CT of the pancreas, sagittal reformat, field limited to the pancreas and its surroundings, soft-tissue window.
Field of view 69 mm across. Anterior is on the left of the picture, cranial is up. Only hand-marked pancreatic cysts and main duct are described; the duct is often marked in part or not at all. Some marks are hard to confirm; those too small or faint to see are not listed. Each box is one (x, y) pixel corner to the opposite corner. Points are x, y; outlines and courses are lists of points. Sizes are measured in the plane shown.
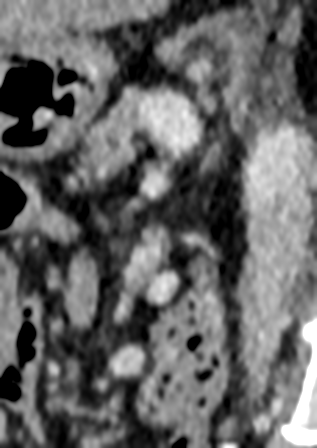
Description: A cyst is seen in the pancreas; it measures about 4 mm here. Position of the cyst: (112, 142).
Impression: Pancreatic cyst, up to 4 mm.